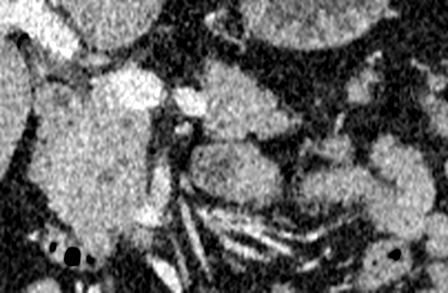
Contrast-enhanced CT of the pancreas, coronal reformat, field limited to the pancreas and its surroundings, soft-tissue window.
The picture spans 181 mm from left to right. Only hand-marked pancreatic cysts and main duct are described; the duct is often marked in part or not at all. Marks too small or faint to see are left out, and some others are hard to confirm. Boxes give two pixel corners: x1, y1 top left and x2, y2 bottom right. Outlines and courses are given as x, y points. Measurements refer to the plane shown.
There are two pancreatic cystic lesions in view. They are listed from left to right on the picture. The first measures about 4 mm. The second is about 7 mm. The main pancreatic duct meets this plane in two places, about 3 mm wide. First cyst at (48, 163). Second cyst: x1=97 y1=170 x2=113 y2=185. First duct segment at (126, 123). Second duct segment at (230, 99).